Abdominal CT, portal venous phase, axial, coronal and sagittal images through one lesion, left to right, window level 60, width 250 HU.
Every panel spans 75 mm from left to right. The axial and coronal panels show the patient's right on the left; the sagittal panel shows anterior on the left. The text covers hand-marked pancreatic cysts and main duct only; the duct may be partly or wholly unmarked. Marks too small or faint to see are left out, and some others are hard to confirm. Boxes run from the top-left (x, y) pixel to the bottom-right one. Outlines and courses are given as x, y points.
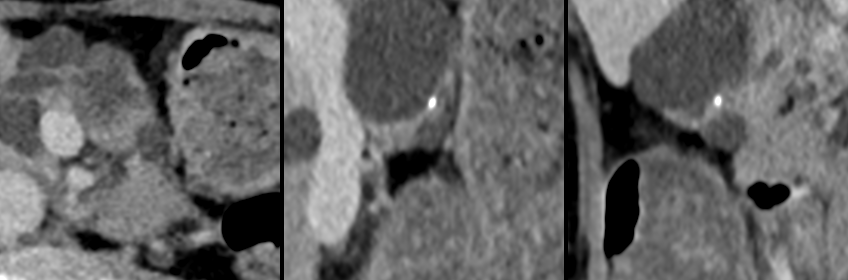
- Lesion: All three panels show a cystic lesion in the pancreas. Here it spans about 8 mm from side to side, 10 mm from front to back and 6 mm from top to bottom. The panels also cut one other cystic lesion.
- Measurements: The central lesion measures about 15 HU.
- Main duct: The main duct can be seen on the sagittal panel, about 4 mm in diameter. The lesion lies about 15 mm from the main pancreatic duct.
- Position: Outline of the cyst on the axial panel: 152,123 162,125 166,133 166,144 160,154 153,159 147,159 140,151 138,134 145,125. Outline of the cyst on the coronal panel: 429,121 443,121 446,123 447,130 441,142 425,142 419,134 418,128. The edge of the cyst on the sagittal panel runs through 715,119 740,119 744,125 730,140 714,141 711,139 706,128.
- Impression: 10 mm cystic lesion in the pancreas.